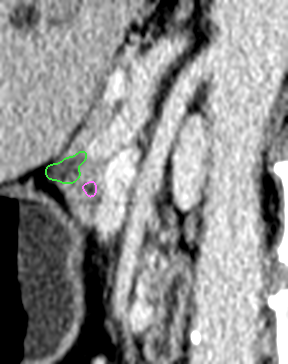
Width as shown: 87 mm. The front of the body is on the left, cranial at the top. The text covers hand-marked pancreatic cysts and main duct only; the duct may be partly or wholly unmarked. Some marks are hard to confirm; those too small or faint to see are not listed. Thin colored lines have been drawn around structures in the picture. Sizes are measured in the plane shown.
Portal venous CT of the pancreas, sagittal reformatted image, 2 mm slab, field of view limited to the pancreatic region, soft-tissue window.
On this image: The green outline marks a pancreatic cyst. The structure outlined in pink is the main pancreatic duct. This plane shows a cyst in the pancreas, about 13 by 7 mm. Its attenuation is about 20 HU. The distance from it to the main pancreatic duct is about 3 mm. The main duct crosses this plane, about 4 mm in diameter.
IMPRESSION: Cyst in the pancreas. Main duct up to about 4 mm wide where seen.